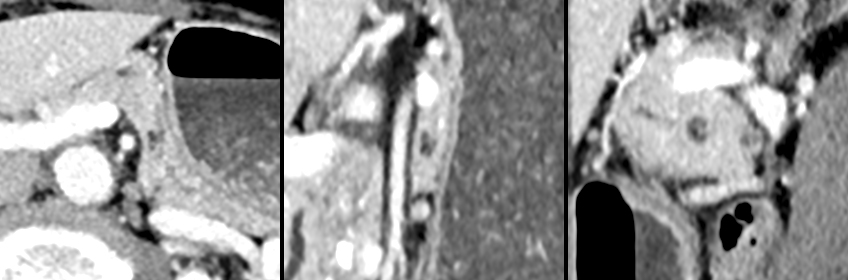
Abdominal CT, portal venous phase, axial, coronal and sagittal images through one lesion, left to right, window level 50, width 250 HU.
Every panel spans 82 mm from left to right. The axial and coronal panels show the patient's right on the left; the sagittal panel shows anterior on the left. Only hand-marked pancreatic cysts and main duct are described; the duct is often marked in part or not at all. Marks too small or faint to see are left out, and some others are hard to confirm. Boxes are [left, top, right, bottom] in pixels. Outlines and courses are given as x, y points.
On this image: All three panels show a cystic lesion in the pancreas. Dimensions on these planes: 5 (transverse) x 5 (AP) x 9 (craniocaudal) mm. The main duct can be seen on the axial, coronal and sagittal panels, 2 to 4 mm in diameter. Cyst on the axial panel at [148, 131, 163, 148]. The edge of the cyst on the coronal panel runs through 425,131 434,141 434,147 428,157 422,155 420,151 420,136. Outline of the cyst on the sagittal panel: 696,116 701,118 704,123 704,141 702,144 698,144 692,140 688,132 688,125.
Conclusion: Pancreatic cystic lesion, up to 9 mm.